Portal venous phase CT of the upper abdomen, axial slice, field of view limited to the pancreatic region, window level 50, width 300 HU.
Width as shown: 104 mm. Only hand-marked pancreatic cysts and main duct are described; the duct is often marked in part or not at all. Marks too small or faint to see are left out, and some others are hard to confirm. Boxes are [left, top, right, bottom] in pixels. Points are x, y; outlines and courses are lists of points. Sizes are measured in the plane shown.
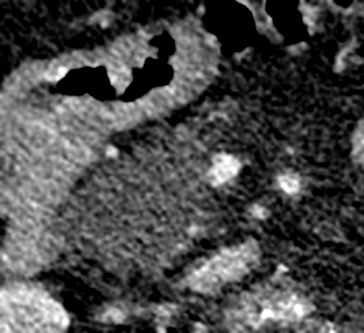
There is a pancreatic cystic lesion, measuring about 47 by 34 mm on this slice. It measures about 0 HU. Outline of the cyst: 177,140 187,141 207,164 209,192 192,201 195,215 184,241 157,270 138,261 132,261 123,270 114,269 100,257 82,252 60,233 55,222 68,190 82,185 110,161 137,147 158,143 167,146.